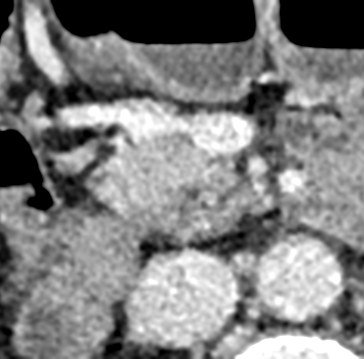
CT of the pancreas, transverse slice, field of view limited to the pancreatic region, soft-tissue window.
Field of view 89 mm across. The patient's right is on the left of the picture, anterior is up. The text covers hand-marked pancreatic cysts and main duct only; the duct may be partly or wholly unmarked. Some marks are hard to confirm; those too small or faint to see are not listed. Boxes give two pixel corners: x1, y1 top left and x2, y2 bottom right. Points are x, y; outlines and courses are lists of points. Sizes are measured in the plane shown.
A cystic lesion is seen in the pancreas; it measures about 5 mm here. Cyst at (192, 194).